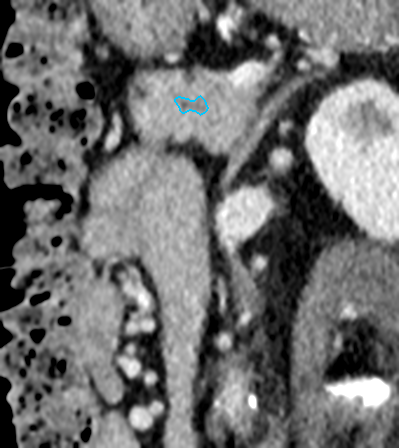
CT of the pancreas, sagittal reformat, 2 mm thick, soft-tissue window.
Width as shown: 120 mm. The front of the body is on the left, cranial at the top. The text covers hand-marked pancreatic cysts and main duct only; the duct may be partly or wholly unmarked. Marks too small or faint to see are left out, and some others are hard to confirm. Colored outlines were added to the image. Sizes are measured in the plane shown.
Description: The blue outline marks the main pancreatic duct. This plane does not pass through a cyst. The main pancreatic duct runs in this plane for about 10 mm, about 3 mm wide.
Impression: Main pancreatic duct up to about 3 mm in this view.